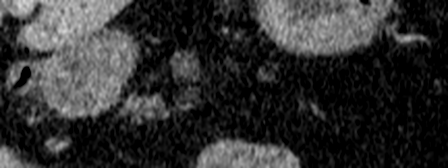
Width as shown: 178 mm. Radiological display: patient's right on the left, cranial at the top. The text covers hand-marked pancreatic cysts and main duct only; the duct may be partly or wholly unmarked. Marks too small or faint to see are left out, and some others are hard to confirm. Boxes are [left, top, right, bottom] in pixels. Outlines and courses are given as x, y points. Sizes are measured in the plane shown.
Abdominal CT, portal venous phase, coronal reformatted image, 2 mm slab, soft-tissue window.
{"cysts": "A cyst is seen in the pancreas; it measures about 10 x 7 mm here.", "measurements": "Its attenuation is about 10 HU.", "position": "Cyst: [174, 53, 196, 72].", "impression": "Pancreatic cyst."}